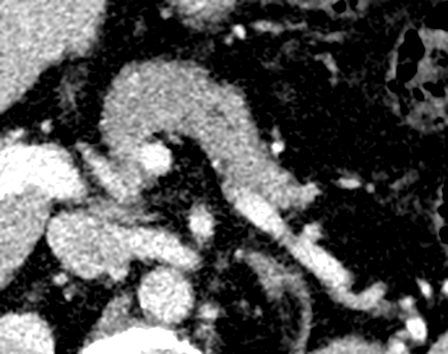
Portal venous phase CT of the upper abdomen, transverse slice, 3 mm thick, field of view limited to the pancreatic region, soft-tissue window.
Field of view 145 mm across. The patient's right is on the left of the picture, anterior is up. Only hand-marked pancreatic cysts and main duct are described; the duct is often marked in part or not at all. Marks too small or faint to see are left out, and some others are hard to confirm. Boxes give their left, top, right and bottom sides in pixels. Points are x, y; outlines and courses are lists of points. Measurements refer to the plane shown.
There is a pancreatic cystic lesion, measuring about 5 mm on this slice. Position of the cyst: left=208, top=106, right=223, bottom=116.